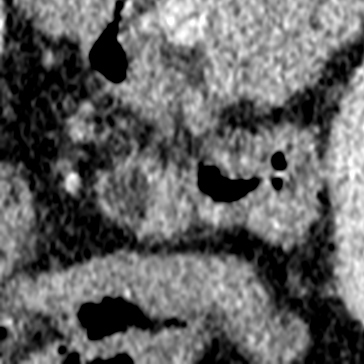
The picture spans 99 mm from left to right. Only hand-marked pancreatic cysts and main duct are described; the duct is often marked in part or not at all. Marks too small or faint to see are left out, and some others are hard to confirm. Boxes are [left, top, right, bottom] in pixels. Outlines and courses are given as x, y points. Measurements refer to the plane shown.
CT of the pancreas, sagittal reformat, window level 50, width 300 HU.
{"cysts": "Pancreatic cystic lesion, about 17 x 13 mm in this plane.", "measurements": "Its attenuation is about 0 HU.", "position": "Position of the cyst: [102, 167, 152, 222].", "impression": "Pancreatic cystic lesion."}